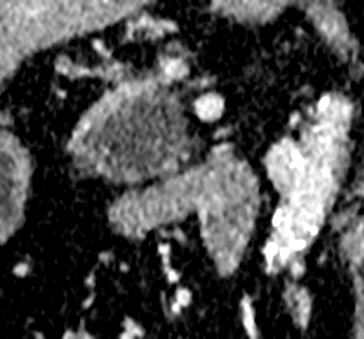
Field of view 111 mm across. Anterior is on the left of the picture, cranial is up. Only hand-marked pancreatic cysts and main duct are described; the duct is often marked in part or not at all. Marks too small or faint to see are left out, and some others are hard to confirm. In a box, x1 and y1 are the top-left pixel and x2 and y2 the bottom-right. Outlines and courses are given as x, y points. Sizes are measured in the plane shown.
Contrast-enhanced CT of the pancreas, sagittal reformat, 2 mm thick, field of view limited to the pancreatic region, abdominal window (level 50, width 300 HU).
{"cysts": "Pancreatic cyst, about 33 x 23 mm in this plane.", "position": "Outline of the cyst: 160,90 168,90 183,107 182,136 179,141 171,146 175,156 167,158 160,166 148,172 138,173 130,169 121,171 108,167 96,153 85,147 81,140 82,136 90,129 98,127 102,120 121,104 140,97 149,98.", "impression": "Cyst in the pancreas."}